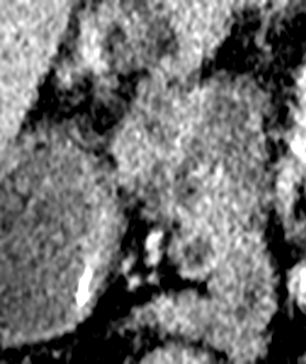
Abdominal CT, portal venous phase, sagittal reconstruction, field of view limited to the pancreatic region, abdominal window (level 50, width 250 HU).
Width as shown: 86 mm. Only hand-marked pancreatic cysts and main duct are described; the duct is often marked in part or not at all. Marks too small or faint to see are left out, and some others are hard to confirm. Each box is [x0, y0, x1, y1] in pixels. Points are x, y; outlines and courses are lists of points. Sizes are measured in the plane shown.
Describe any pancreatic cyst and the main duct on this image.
There is a pancreatic cyst, measuring about 9 x 5 mm on this plane. Position of the cyst: [134, 183, 166, 201].